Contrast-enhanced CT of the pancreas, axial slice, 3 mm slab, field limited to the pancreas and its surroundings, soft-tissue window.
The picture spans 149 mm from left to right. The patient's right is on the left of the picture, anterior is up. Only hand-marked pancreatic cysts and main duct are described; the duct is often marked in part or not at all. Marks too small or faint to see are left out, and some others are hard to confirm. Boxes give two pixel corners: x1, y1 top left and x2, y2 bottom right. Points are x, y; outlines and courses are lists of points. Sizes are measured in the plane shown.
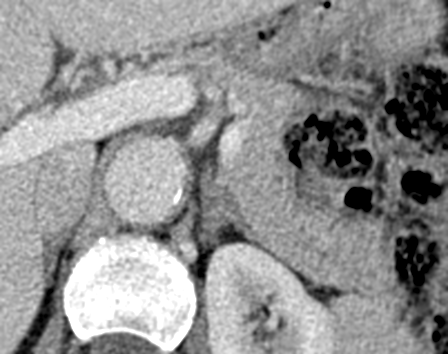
No pancreatic cyst is seen on this slice. The main duct is cut in two separate segments on this slice, about 3 mm wide. First duct segment at (191, 66). Second duct segment: (323, 255).